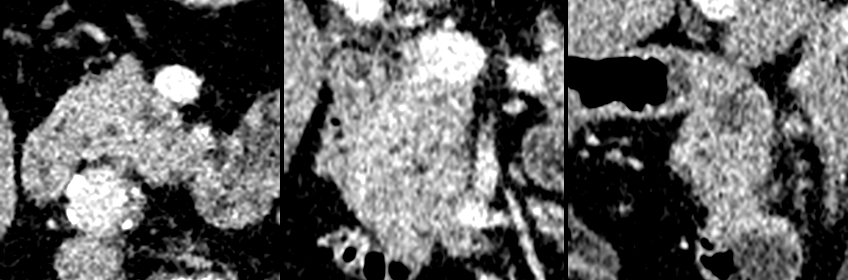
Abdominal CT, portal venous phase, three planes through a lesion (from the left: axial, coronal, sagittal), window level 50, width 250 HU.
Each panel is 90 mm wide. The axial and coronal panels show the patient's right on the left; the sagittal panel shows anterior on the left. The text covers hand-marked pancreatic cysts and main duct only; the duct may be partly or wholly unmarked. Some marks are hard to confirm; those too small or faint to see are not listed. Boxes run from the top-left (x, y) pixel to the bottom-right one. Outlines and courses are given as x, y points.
- Lesion: The three planes cross in a pancreatic cyst. On these planes it measures about 3 mm transverse, 4 mm anteroposterior and 4 mm craniocaudal. Two further cysts are also in view.
- Main duct: The main duct can be seen on the axial and coronal panels, about 3 mm wide. At its closest the lesion is about 13 mm from the main duct.
- Position: Cyst on the axial panel at (60, 126). Position of the cyst on the coronal panel: (343, 150). Cyst on the sagittal panel at (700, 152).
- Impression: Pancreatic cyst, up to 4 mm.